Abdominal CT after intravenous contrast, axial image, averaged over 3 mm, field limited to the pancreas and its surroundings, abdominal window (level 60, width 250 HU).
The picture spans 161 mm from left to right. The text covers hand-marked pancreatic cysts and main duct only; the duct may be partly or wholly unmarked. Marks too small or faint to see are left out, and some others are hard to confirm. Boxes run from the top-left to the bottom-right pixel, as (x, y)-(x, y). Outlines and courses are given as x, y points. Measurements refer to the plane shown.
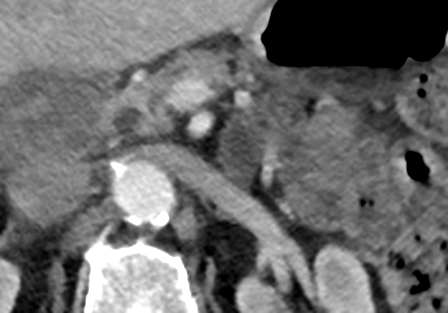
Findings: No pancreatic cyst is seen on this slice. The main pancreatic duct is cut across, about 3 mm wide. Position of the main duct: (176, 72).
Impression: Main pancreatic duct up to about 3 mm in this view.